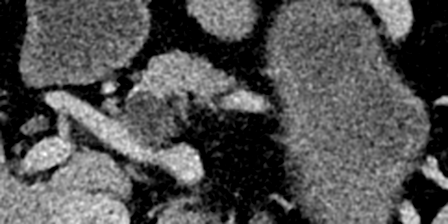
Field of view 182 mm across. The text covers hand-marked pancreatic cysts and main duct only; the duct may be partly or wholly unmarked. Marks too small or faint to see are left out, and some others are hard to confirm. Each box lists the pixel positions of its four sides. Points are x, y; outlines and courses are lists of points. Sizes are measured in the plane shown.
Abdominal CT, portal venous phase, transverse slice, soft-tissue window.
- Cysts: A cystic lesion is seen in the pancreas; it measures about 24 x 18 mm here.
- Measurements: Its attenuation is about 10 HU.
- Position: Cyst at left=124, top=90, right=169, bottom=146.
- Impression: Pancreatic cystic lesion.